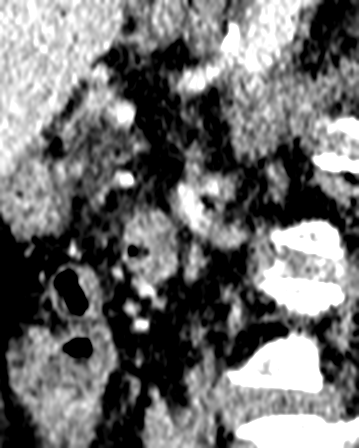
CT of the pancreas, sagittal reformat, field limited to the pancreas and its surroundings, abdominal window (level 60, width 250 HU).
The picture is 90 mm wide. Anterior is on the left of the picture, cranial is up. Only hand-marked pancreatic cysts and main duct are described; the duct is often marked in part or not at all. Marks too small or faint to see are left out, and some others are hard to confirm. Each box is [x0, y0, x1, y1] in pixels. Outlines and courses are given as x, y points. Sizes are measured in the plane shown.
- Cysts: Pancreatic cystic lesion, about 2.2 x 1.6 cm in this plane.
- Measurements: It measures about 15 HU.
- Position: Position of the cyst: [64, 110, 131, 196].
- Impression: Cystic lesion in the pancreas.